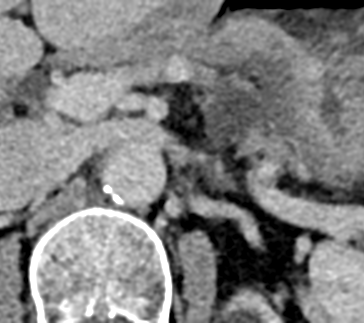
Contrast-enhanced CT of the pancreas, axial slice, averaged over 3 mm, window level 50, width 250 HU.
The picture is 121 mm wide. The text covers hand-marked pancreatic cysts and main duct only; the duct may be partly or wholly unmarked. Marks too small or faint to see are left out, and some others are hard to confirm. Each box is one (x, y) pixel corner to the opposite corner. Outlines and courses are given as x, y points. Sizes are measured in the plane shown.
Pancreatic cyst, about 2.0 x 1.8 cm in this plane. Its attenuation is about 10 HU. Position of the cyst: (206, 80) to (257, 138).